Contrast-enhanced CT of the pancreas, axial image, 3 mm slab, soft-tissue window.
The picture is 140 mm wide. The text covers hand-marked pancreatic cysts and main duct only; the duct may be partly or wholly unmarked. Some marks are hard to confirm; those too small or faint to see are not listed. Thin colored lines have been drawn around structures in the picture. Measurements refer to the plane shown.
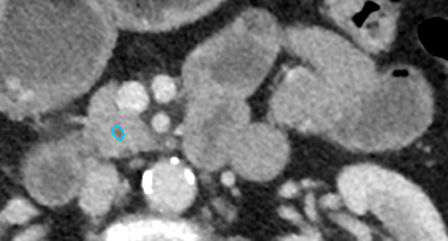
On this image: The blue outline marks the main pancreatic duct. This slice does not pass through a cyst. The main pancreatic duct is cut across, about 3 mm wide.
Summary: Main pancreatic duct up to about 3 mm in this view.